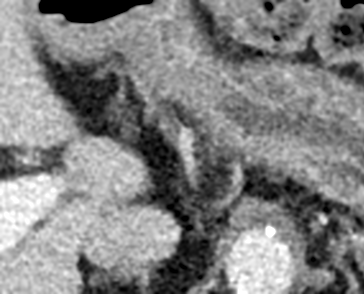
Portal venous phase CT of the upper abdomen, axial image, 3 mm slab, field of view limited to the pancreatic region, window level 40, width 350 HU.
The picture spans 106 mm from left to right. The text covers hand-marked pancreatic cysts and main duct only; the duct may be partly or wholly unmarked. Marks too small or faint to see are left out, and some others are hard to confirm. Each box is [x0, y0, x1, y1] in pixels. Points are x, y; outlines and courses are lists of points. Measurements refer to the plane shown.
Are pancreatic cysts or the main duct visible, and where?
This slice shows a cyst in the pancreas, about 12 by 6 mm. Outline of the cyst: 121,99 126,102 134,115 137,131 131,138 123,138 118,124 110,117 110,105.